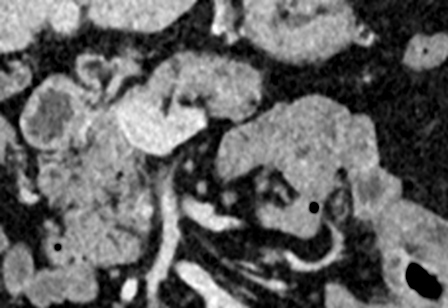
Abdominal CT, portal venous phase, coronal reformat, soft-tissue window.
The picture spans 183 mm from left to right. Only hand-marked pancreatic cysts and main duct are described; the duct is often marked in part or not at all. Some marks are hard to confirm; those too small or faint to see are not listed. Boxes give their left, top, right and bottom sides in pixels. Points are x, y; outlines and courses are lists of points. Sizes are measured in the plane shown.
Pancreatic cyst, about 14 by 6 mm in this plane. It measures about 10 HU, against about 75 HU in the tissue around it. The distance from it to the main pancreatic duct is about 4 mm. The main pancreatic duct meets this plane in two places, about 3 mm in caliber. Outline of the cyst: (93, 135) (100, 135) (108, 138) (107, 143) (99, 148) (94, 149) (91, 155) (81, 156) (77, 151) (78, 145) (83, 142) (91, 143) (93, 141) (92, 139). Position of the first duct segment: (118, 149). The second duct segment runs through (220, 71) (230, 82).